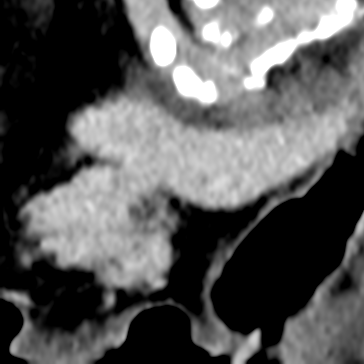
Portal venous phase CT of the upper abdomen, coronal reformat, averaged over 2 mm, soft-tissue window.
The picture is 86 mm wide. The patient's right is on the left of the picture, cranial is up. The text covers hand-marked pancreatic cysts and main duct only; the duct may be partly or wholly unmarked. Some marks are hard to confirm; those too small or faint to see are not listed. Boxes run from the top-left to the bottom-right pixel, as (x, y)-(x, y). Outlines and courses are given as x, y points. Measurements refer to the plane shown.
This plane shows a cystic lesion in the pancreas, about 6 by 5 mm. The main duct crosses this plane, about 2 mm wide. Cyst: (131, 201)-(156, 220). Main duct: (140, 228).